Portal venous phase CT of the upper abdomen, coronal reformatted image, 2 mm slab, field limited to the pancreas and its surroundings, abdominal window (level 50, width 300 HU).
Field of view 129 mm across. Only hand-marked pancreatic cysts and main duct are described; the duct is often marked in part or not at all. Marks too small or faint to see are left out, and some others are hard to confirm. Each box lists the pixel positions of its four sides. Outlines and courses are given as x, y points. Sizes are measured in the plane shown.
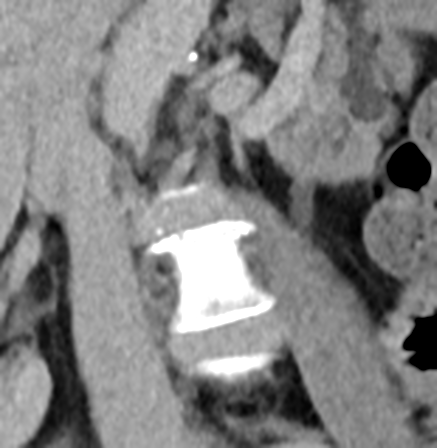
On this image: There are three pancreatic cystic lesions in view. From left to right on the picture: The first is about 6 by 2 mm. The second measures about 10 x 5 mm. The picture's edge cuts through the second. The third measures about 23 x 10 mm. The first lies about 12 mm from the main duct. The third measures about 10 HU, against about 45 HU in the tissue around it. The main pancreatic duct is cut across, about 4 mm in diameter. First cyst: left=277, top=119, right=296, bottom=125. Outline of the second cyst: (330, 0) (340, 0) (342, 3) (354, 7) (356, 9) (356, 22) (353, 24) (347, 22) (339, 11) (331, 5). The edge of the third cyst runs through (352, 46) (370, 55) (369, 70) (373, 77) (373, 84) (377, 89) (377, 96) (384, 107) (383, 115) (375, 121) (362, 121) (356, 118) (350, 111) (348, 102) (340, 92) (341, 83) (351, 65) (349, 55). Main duct: (338, 144).
Impression: Three pancreatic cysts in this view. Main pancreatic duct up to about 4 mm in this view.